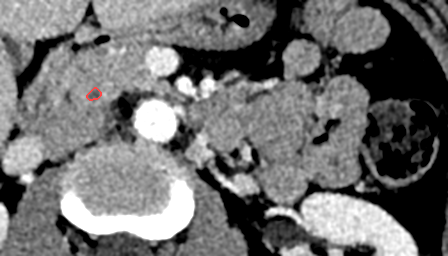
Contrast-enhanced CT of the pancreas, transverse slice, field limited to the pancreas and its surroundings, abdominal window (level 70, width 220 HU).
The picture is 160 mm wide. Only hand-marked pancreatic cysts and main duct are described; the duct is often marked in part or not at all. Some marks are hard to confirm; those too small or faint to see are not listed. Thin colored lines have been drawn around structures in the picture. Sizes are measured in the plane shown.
FINDINGS: The structure outlined in red is the main pancreatic duct. This slice does not pass through a cyst. The main duct crosses this plane, about 3 mm in diameter.
Conclusion: Main pancreatic duct up to about 3 mm in this view.